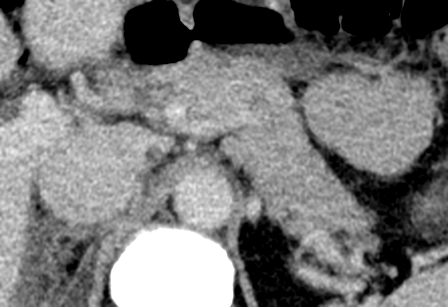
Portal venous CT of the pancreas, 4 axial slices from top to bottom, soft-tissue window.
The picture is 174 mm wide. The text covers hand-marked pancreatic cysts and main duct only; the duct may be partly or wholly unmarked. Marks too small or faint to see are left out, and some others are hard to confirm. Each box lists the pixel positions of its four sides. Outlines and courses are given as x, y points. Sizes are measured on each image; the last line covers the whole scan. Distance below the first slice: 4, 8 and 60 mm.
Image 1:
A cyst is seen in the pancreas; it measures about 5 mm here. Cyst at (257, 100).
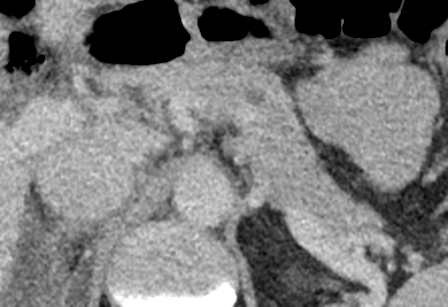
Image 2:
There is a pancreatic cyst, measuring about 10 x 7 mm on this slice. It measures about 35 HU. The main pancreatic duct is cut across, about 2 mm in diameter. Position of the cyst: left=244, top=85, right=265, bottom=105. Main duct: (316, 214).
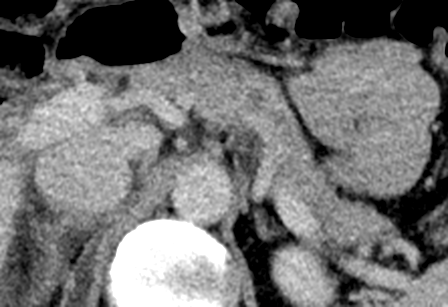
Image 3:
This slice shows a cyst in the pancreas, about 8 by 6 mm. Position of the cyst: left=248, top=89, right=264, bottom=108.
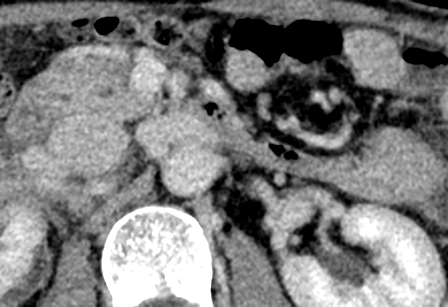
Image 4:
This slice does not pass through a cyst. The main pancreatic duct is cut across, about 3 mm wide. Position of the main duct: (109, 91).
Impression: Largest pancreatic cyst up to 14 mm.